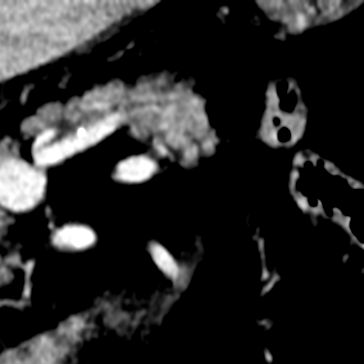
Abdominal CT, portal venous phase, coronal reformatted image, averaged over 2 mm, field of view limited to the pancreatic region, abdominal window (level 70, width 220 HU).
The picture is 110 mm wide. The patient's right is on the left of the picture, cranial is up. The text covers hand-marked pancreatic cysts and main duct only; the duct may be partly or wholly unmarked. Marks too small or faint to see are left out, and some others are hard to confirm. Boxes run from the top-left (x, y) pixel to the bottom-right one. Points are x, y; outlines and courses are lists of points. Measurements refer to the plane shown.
This plane shows a cyst in the pancreas, about 9 x 6 mm. The edge of the cyst runs through 162,71 176,71 166,80 167,83 173,87 168,91 155,90 153,84 147,78 147,74.